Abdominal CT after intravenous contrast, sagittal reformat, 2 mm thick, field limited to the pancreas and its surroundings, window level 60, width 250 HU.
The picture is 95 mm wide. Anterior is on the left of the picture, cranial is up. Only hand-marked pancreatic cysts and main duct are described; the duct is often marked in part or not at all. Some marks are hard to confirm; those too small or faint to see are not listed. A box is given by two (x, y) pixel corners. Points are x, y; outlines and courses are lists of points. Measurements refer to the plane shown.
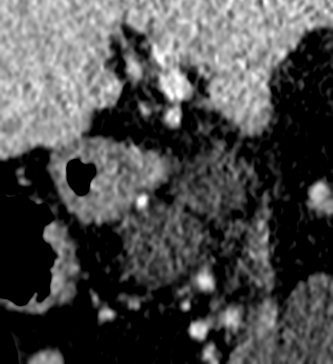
This plane shows a cystic lesion in the pancreas, about 46 by 21 mm. Its attenuation is about 5 HU. Outline of the cyst: (205, 150) (240, 157) (253, 172) (251, 181) (232, 190) (242, 204) (223, 217) (204, 213) (198, 218) (202, 226) (197, 232) (202, 239) (197, 250) (205, 257) (177, 276) (157, 280) (144, 269) (125, 267) (131, 256) (123, 249) (117, 229) (159, 204) (184, 200) (189, 190) (177, 183) (178, 169).